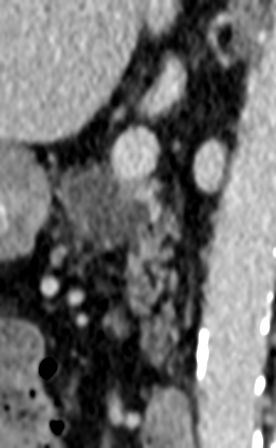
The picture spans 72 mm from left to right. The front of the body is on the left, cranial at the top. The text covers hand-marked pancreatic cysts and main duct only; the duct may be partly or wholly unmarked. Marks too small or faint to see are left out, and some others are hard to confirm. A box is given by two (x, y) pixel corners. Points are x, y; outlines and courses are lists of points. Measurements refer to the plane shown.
Abdominal CT after intravenous contrast, sagittal reconstruction, 2 mm slab, field of view limited to the pancreatic region, soft-tissue window.
- Cysts: A cystic lesion is seen in the pancreas; it measures about 2.5 x 1.7 cm here.
- Measurements: It measures about 5 HU.
- Position: Position of the cyst: (61, 163)-(150, 240).
- Impression: Pancreatic cystic lesion, up to 25 mm.